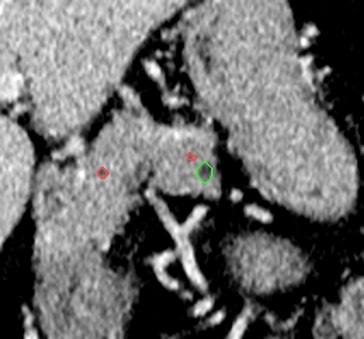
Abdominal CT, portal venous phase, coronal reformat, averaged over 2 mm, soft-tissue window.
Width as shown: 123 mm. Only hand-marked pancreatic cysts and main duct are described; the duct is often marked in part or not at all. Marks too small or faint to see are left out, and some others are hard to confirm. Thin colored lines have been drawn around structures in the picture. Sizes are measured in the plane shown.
On this image: The structure outlined in green is a cystic lesion of the pancreas. The structure outlined in red is the main pancreatic duct. A cystic lesion is seen in the pancreas; it measures about 6 by 4 mm here. The main pancreatic duct is cut across, about 2 mm wide.
IMPRESSION: 6 mm cystic lesion in the pancreas. Main duct up to about 2 mm wide where seen.